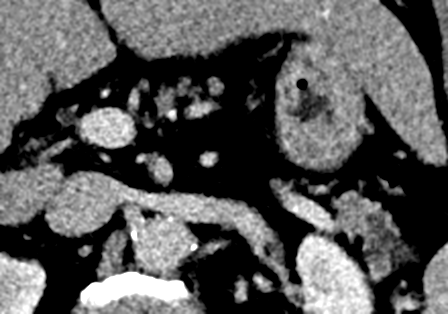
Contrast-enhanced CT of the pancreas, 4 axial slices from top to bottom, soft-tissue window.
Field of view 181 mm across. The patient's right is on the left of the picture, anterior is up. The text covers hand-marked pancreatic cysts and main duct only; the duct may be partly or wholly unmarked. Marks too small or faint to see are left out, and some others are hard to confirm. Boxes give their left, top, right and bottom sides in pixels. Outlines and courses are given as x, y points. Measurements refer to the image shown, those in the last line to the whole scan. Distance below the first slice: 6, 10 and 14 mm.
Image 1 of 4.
This slice shows a cyst in the pancreas, about 2.7 x 1.2 cm. It measures about 15 HU. The edge of the cyst runs through (368, 215) (380, 217) (383, 220) (384, 227) (390, 231) (396, 238) (411, 243) (416, 249) (418, 259) (415, 261) (410, 261) (404, 265) (400, 264) (394, 266) (387, 256) (382, 258) (377, 258) (374, 256) (372, 251) (372, 241) (378, 237) (378, 232) (374, 228) (374, 223) (367, 220) (366, 218).
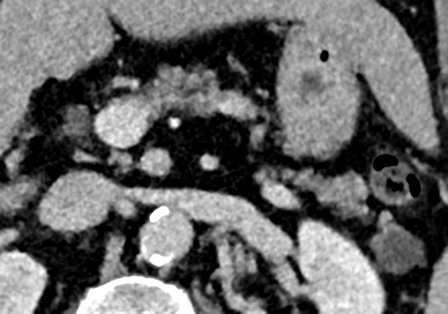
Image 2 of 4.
There is a pancreatic cyst, measuring about 2.0 x 1.7 cm on this slice. Its attenuation is about 5 HU. Cyst at left=378, top=230, right=423, bottom=271.
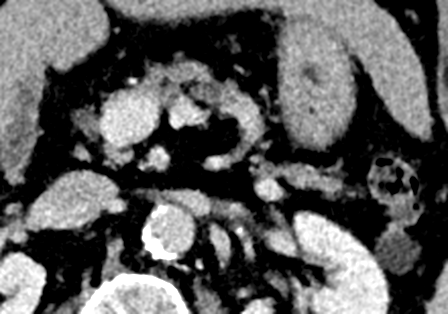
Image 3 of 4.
Pancreatic cyst, about 17 by 16 mm in this plane. It measures about 5 HU. Cyst: left=376, top=232, right=417, bottom=271.
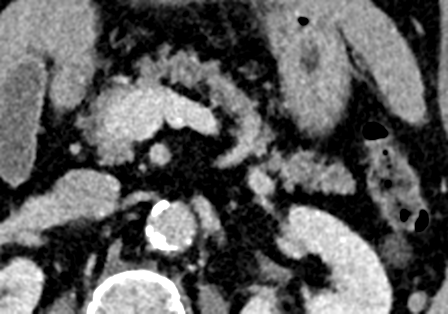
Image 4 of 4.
A cyst is seen in the pancreas; it measures about 14 by 12 mm here. Position of the cyst: left=381, top=234, right=411, bottom=267.
Conclusion: Largest pancreatic cyst up to 31 mm.